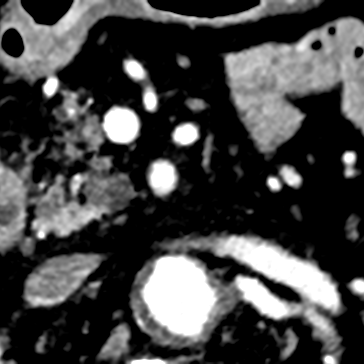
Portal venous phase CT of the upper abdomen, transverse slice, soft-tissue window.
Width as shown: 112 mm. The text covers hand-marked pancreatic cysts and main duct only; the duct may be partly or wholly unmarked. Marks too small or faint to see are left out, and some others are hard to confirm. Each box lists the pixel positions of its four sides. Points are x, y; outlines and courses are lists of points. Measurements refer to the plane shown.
Pancreatic cyst, about 14 by 10 mm in this plane. Its attenuation is about 25 HU. Position of the cyst: left=88, top=175, right=131, bottom=207.